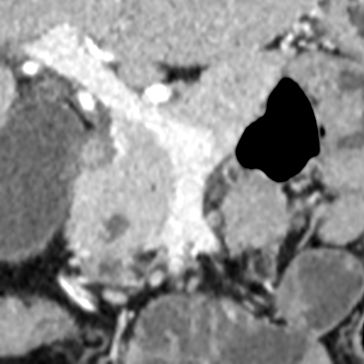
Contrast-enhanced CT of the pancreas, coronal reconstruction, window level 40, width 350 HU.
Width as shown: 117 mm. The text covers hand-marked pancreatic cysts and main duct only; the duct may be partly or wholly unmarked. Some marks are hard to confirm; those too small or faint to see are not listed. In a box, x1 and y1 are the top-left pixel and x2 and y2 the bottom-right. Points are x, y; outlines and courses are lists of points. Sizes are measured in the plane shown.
Findings: A single pancreatic lesion appears as two separate cystic areas that join on other planes. They are listed from left to right on the picture. The first measures about 8 by 6 mm. The second is about 10 x 6 mm. The main pancreatic duct meets this plane in two places, about 3 mm in caliber. First part: x1=98 y1=258 x2=118 y2=276. Second part at x1=107 y1=212 x2=126 y2=241. First duct segment at (152, 187). Second duct segment: (243, 76).
Impression: Pancreatic cystic lesion. Main pancreatic duct up to about 3 mm in this view.